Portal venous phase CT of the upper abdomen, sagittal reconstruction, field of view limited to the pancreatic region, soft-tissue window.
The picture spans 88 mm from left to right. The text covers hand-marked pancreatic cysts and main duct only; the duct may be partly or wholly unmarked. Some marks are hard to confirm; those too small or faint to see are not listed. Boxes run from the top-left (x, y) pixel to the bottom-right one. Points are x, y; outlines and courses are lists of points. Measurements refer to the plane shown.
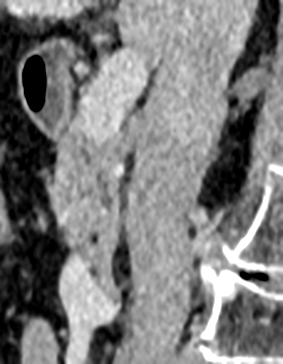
FINDINGS: Pancreatic cyst, about 4 mm in this plane. The main duct is cut in two separate segments on this plane, about 3 mm in diameter. Position of the cyst: (94, 237). First duct segment: (83, 151). The second duct segment runs through 99,178 106,203.
Conclusion: Pancreatic cyst, up to 4 mm. Main pancreatic duct up to about 3 mm in this view.